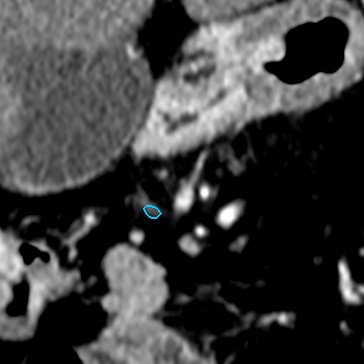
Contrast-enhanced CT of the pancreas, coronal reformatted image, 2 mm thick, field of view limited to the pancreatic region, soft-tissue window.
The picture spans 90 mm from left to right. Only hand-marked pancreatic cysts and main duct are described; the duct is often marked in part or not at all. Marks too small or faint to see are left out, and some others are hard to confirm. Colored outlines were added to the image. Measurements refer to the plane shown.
Findings: The structure outlined in blue is a cystic lesion of the pancreas. There is a pancreatic cystic lesion, measuring about 4 mm on this plane.
Impression: Cystic lesion in the pancreas.